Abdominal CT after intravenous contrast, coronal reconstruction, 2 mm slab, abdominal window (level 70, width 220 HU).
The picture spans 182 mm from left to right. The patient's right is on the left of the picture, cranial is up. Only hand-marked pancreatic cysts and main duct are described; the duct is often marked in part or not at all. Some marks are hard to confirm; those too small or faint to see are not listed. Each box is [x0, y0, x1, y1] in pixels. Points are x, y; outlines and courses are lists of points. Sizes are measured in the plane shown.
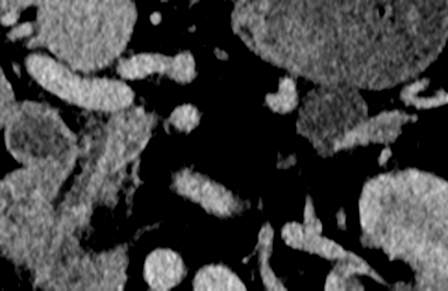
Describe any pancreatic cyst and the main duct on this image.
This plane shows a cystic lesion in the pancreas, about 3.4 x 2.5 cm. It measures about 10 HU. Cyst at [296, 81, 367, 157].